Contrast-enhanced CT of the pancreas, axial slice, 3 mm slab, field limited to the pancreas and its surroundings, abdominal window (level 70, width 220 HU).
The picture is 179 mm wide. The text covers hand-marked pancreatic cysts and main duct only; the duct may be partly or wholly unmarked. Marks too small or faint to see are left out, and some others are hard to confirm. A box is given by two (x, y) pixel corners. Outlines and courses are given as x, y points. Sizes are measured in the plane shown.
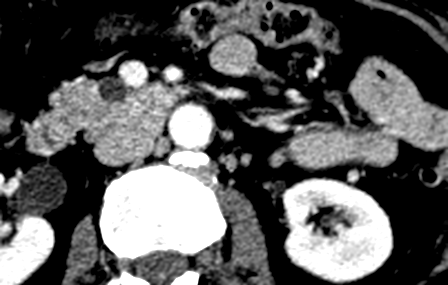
Findings: This slice shows a cystic lesion in the pancreas, about 12 by 11 mm. It measures about 15 HU. Cyst at (99, 76)-(126, 102).
Conclusion: Pancreatic cystic lesion.